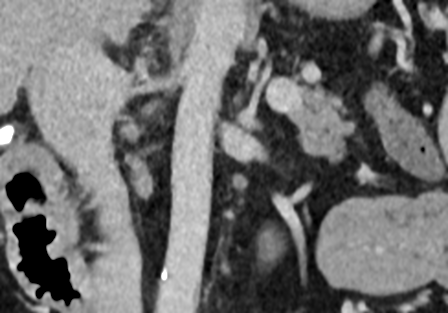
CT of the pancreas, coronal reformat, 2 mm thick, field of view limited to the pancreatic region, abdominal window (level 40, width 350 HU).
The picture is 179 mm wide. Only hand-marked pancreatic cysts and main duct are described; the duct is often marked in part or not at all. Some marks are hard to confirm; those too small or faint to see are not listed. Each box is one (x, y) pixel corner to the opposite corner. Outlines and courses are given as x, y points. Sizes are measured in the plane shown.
FINDINGS: No pancreatic cyst is seen on this plane. The main pancreatic duct is cut across, about 3 mm in caliber. Main duct at (326, 131).
Summary: Main pancreatic duct up to about 3 mm in this view.